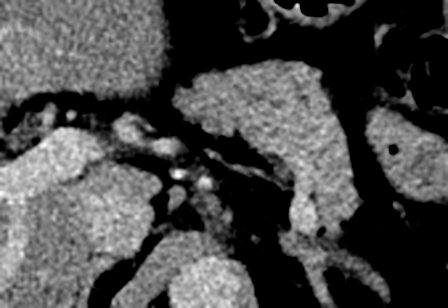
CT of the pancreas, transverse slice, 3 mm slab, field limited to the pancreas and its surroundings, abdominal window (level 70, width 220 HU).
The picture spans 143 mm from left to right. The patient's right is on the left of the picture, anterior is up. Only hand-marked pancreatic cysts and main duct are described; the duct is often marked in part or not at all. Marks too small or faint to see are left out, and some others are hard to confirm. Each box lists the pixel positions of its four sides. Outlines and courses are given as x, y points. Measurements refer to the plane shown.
On this image: The main pancreatic duct meets this plane in two places, about 2 mm in caliber. Position of the first duct segment: (257, 97). Position of the second duct segment: (275, 103).
Conclusion: Main pancreatic duct up to about 2 mm in this view.